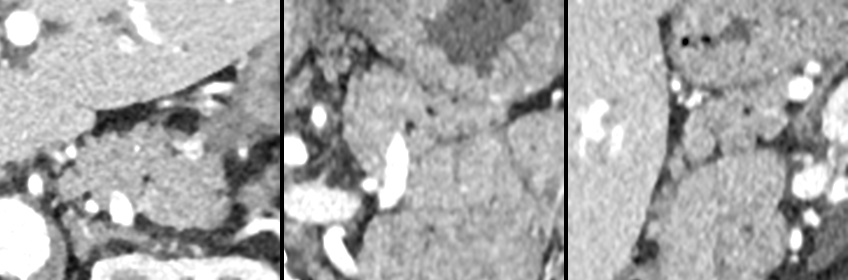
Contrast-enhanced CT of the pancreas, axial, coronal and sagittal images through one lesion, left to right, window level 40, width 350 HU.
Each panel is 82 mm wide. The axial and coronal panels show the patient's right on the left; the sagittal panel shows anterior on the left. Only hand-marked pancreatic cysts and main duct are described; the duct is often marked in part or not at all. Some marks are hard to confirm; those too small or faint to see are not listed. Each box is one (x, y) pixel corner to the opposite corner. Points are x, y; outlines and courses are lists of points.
- Lesion: Pancreatic cystic lesion, seen in three planes. On these planes it measures about 3 mm transverse, 3 mm anteroposterior and 4 mm craniocaudal.
- Position: Cyst on the axial panel: (146, 179). Position of the cyst on the coronal panel: (430, 111). Cyst on the sagittal panel: (747, 111).
- Impression: Pancreatic cystic lesion, up to 4 mm.